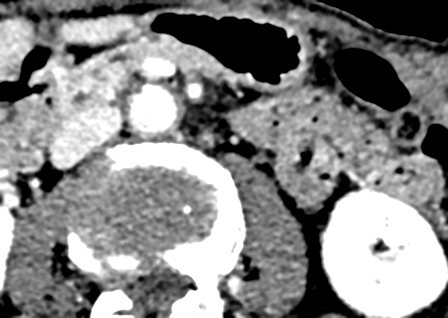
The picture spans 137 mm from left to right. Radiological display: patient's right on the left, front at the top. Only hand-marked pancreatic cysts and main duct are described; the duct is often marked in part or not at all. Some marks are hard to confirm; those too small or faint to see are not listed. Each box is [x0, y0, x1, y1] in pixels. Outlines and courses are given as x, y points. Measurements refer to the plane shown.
Portal venous phase CT of the upper abdomen, axial image, soft-tissue window.
This slice shows a cystic lesion in the pancreas, about 5 mm. The main duct crosses this plane, about 3 mm in caliber. Cyst: [129, 71, 144, 83]. Main duct at (120, 57).